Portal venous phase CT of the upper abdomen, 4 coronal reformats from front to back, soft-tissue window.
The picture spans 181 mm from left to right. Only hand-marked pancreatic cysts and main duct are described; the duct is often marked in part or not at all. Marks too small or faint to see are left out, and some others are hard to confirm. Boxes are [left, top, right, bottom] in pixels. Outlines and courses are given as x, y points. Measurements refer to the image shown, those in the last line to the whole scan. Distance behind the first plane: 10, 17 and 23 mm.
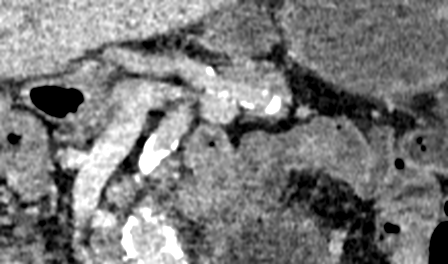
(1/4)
The main duct crosses this plane, about 3 mm in diameter. Main duct at (275, 88).
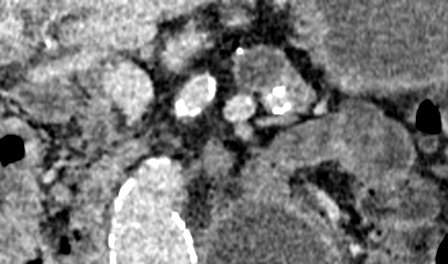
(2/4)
There is a pancreatic cyst, measuring about 2.0 x 1.7 cm on this plane. The main duct crosses this plane, about 3 mm in caliber. Position of the cyst: [238, 48, 283, 87]. Main duct: (297, 90).
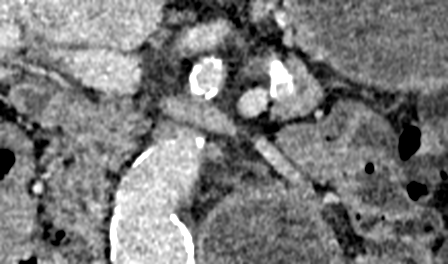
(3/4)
This plane shows two cysts in the pancreas. From left to right on the picture: The first measures about 7 x 5 mm. The second measures about 10 by 9 mm. The main pancreatic duct is cut across, about 4 mm in caliber. First cyst at [75, 123, 89, 135]. Second cyst: [245, 57, 264, 78]. Position of the main duct: (302, 88).
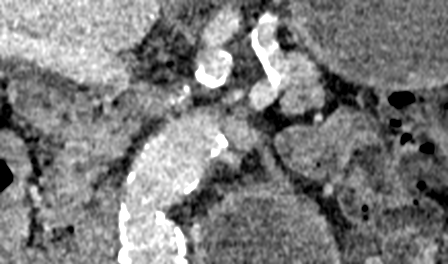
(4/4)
The main pancreatic duct meets this plane in two places, about 4 mm wide. First duct segment at (304, 87). Position of the second duct segment: (303, 97).
IMPRESSION: The largest cyst measures up to 22 mm.